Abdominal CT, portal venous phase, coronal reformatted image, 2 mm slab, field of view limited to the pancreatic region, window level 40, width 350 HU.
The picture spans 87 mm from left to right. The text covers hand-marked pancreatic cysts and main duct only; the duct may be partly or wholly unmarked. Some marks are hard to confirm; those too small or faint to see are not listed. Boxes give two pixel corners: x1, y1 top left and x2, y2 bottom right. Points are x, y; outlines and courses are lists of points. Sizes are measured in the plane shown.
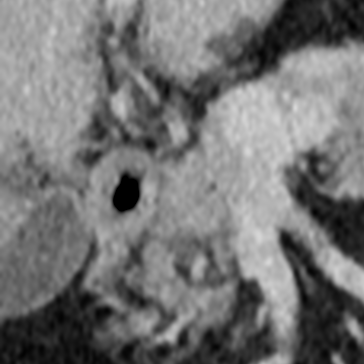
FINDINGS: This plane shows a cystic lesion in the pancreas, about 9 by 7 mm. Its attenuation is about 10 HU; the surrounding tissue measures about 60 HU. The main duct crosses this plane, about 3 mm wide. Cyst at x1=165 y1=231 x2=200 y2=260. Position of the main duct: (212, 186).
Impression: Pancreatic cystic lesion. Main pancreatic duct up to about 3 mm in this view.